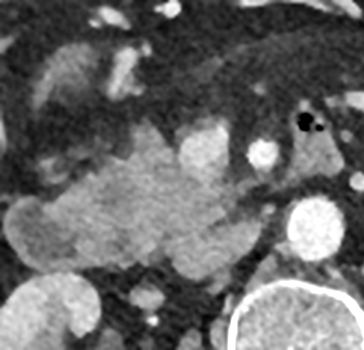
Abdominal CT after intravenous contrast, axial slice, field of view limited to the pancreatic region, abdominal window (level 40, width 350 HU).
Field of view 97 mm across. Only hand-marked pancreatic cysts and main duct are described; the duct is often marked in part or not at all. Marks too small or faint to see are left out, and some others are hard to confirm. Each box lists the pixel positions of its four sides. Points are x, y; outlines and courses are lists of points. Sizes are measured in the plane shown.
- Cysts: There is a pancreatic cyst, measuring about 11 by 8 mm on this slice.
- Measurements: Its attenuation is about 45 HU; the surrounding tissue measures about 80 HU. The distance from it to the main pancreatic duct is about 12 mm.
- Main duct: The main duct crosses this plane, about 2 mm in diameter.
- Position: The edge of the cyst runs through (108, 183) (117, 183) (131, 191) (128, 205) (120, 206) (111, 212) (104, 212) (94, 202) (93, 200) (99, 189). Main duct: (166, 236).
- Impression: Pancreatic cyst. Main pancreatic duct up to about 2 mm in this view.